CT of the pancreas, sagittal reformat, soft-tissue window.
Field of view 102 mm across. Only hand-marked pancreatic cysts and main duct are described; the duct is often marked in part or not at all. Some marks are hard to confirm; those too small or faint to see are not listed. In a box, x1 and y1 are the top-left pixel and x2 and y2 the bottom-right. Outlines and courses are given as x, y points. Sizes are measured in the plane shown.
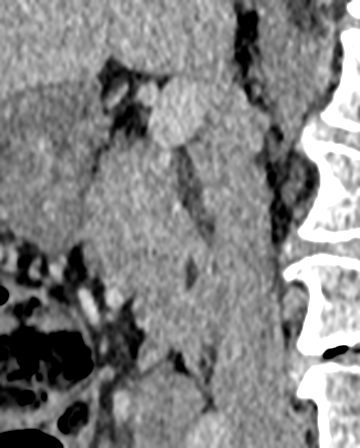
{"main duct": "The main duct crosses this plane, about 4 mm wide.", "position": "Main duct: (192, 270).", "impression": "Main pancreatic duct up to about 4 mm in this view."}